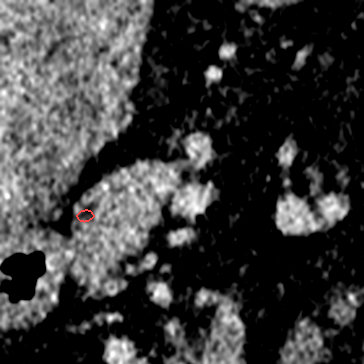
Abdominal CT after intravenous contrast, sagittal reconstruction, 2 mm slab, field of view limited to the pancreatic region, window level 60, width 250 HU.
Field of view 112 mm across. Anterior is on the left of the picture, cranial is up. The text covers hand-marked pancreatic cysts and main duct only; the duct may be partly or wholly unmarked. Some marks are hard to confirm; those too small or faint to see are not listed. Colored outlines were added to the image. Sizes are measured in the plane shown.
The red outline marks a pancreatic cyst. There is a pancreatic cyst, measuring about 5 mm on this plane.